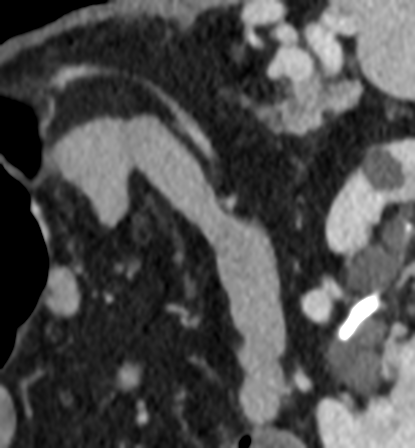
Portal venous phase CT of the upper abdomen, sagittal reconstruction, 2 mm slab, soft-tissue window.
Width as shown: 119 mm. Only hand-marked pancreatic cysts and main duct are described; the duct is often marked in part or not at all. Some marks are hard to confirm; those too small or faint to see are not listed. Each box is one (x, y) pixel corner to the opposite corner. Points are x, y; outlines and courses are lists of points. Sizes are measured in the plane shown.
FINDINGS: Two pancreatic cysts are seen on this plane. They are listed from left to right on the picture. The first measures about 9 x 6 mm. The second measures about 3 mm. The edge of the first cyst runs through 266,106 274,106 281,111 282,120 285,125 283,130 272,128 261,117 261,112. Second cyst at (294, 110).
IMPRESSION: Two pancreatic cysts in this view.